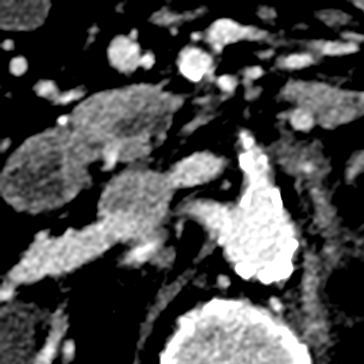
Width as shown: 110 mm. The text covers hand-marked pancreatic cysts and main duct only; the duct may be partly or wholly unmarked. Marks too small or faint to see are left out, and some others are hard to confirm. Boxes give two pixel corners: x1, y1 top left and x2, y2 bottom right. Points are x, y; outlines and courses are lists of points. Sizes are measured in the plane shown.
CT of the pancreas, axial image, 3 mm slab, field of view limited to the pancreatic region, abdominal window (level 70, width 220 HU).
This slice shows a cystic lesion in the pancreas, about 11 x 6 mm. Cyst at x1=117 y1=112 x2=148 y2=135.